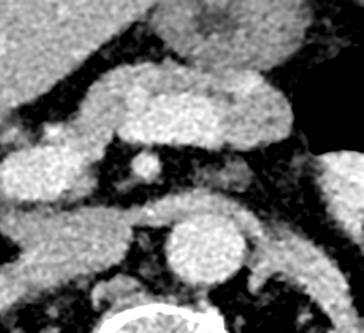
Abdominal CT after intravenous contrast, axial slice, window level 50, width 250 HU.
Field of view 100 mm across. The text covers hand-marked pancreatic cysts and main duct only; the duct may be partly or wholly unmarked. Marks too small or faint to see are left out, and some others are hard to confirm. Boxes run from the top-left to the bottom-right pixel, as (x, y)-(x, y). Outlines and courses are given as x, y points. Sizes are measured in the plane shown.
There is a pancreatic cystic lesion, measuring about 3 mm on this slice. Position of the cyst: (269, 121).